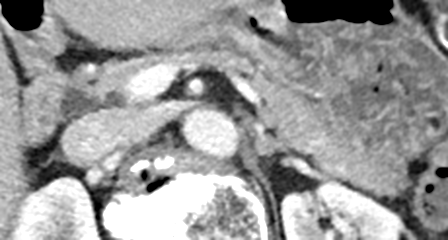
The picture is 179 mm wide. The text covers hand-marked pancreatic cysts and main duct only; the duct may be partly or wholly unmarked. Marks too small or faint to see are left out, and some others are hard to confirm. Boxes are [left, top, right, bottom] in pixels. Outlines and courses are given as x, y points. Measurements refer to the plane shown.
Abdominal CT after intravenous contrast, axial image, averaged over 3 mm, field of view limited to the pancreatic region, window level 40, width 350 HU.
A cystic lesion is seen in the pancreas; it measures about 8 x 6 mm here. It measures about 25 HU, against about 120 HU in the tissue around it. The edge of the cyst runs through 111,92 118,93 123,98 124,104 121,106 105,106 105,99 107,95.